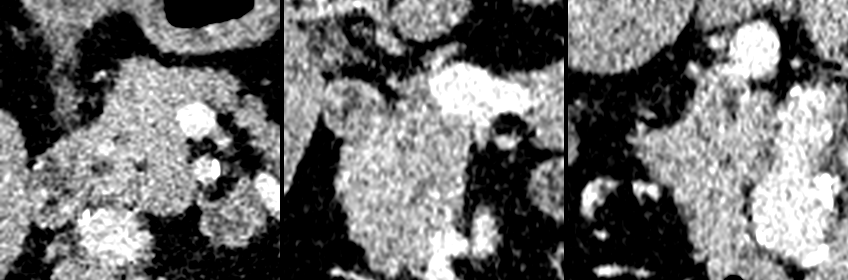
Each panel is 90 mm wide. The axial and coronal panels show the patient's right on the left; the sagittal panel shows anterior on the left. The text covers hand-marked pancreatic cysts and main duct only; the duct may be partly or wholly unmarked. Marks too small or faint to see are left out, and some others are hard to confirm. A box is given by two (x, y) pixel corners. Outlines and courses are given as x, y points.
Abdominal CT, portal venous phase, three planes through a lesion (from the left: axial, coronal, sagittal), soft-tissue window.
Description: All three panels show a cyst in the pancreas. Dimensions on these planes: 5 (transverse) x 3 (AP) x 5 (craniocaudal) mm. The panels also cut two other cysts. The main duct can be seen on the axial and coronal panels, about 4 mm in caliber. The lesion lies about 7 mm from the main pancreatic duct. Position of the cyst on the axial panel: (113, 135)-(128, 144). Cyst on the coronal panel at (397, 139)-(413, 153). Cyst on the sagittal panel: (706, 137).
Conclusion: Pancreatic cyst, up to 5 mm.